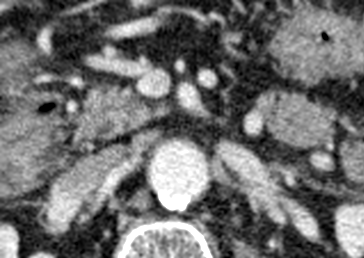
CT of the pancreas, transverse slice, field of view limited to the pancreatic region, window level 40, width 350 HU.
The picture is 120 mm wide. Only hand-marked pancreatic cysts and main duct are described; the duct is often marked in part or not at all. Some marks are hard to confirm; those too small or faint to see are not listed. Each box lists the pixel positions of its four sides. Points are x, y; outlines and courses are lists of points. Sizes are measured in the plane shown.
Pancreatic cystic lesion, about 6 x 5 mm in this plane. The main duct crosses this plane, about 2 mm wide. Cyst: left=125, top=98, right=139, bottom=113. Main duct: (106, 108).